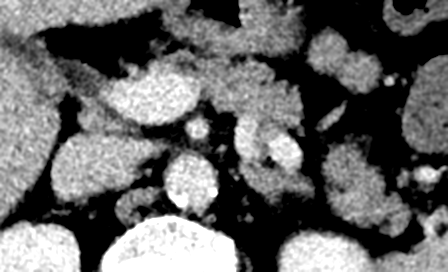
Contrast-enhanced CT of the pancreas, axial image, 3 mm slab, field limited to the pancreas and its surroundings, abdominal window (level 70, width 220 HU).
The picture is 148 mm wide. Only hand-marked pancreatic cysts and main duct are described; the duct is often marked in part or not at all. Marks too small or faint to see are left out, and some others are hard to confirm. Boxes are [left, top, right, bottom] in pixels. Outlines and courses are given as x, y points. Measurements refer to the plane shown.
FINDINGS: No pancreatic cyst is seen on this slice. The main pancreatic duct is cut across, about 3 mm in caliber. Main duct: (187, 64).
Conclusion: Main duct up to about 3 mm wide where seen.